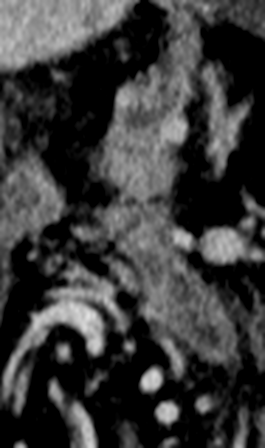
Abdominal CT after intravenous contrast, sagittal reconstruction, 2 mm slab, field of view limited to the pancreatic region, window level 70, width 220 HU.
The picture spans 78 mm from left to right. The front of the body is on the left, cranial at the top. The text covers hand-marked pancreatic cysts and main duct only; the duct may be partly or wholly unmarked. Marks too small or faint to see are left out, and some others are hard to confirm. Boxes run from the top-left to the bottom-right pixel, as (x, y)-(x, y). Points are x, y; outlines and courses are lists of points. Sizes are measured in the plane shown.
Description: This plane shows a cystic lesion in the pancreas, about 1.5 x 1.0 cm. Its attenuation is about 25 HU; the surrounding tissue measures about 70 HU. The main duct crosses this plane, about 2 mm wide. The edge of the cyst runs through (168, 101) (172, 103) (172, 107) (157, 120) (155, 132) (148, 128) (136, 131) (129, 128) (127, 125) (126, 118) (129, 112) (135, 109) (139, 104) (146, 107) (154, 107). Position of the main duct: (129, 149).
Impression: Cystic lesion in the pancreas. Main duct up to about 2 mm wide where seen.